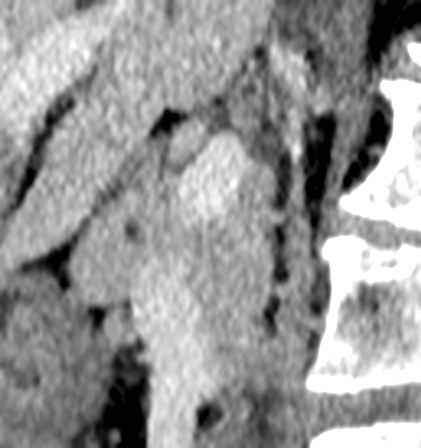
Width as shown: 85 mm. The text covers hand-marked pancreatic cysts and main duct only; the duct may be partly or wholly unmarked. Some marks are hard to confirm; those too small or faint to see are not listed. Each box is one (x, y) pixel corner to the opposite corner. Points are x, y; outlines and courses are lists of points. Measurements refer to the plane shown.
Abdominal CT after intravenous contrast, sagittal reconstruction, 2 mm thick, field of view limited to the pancreatic region, abdominal window (level 70, width 220 HU).
This plane does not pass through a cyst. The main pancreatic duct is cut across, about 3 mm in caliber. Main duct at (132, 231).